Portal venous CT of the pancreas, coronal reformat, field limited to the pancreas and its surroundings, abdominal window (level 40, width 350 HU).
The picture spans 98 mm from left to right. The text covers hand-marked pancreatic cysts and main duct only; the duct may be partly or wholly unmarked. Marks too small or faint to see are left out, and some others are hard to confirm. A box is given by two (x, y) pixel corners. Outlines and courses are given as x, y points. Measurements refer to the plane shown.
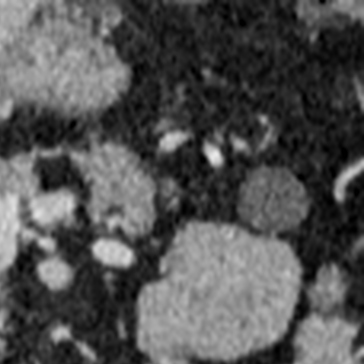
FINDINGS: Pancreatic cystic lesion, about 20 by 14 mm in this plane. Cyst at (238, 178)-(310, 230).
Impression: Cystic lesion in the pancreas.